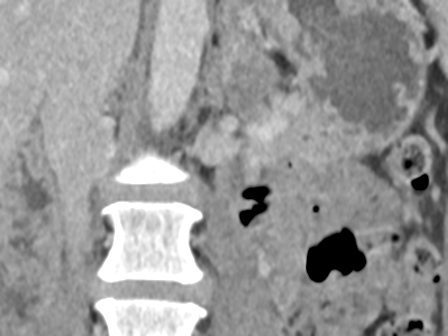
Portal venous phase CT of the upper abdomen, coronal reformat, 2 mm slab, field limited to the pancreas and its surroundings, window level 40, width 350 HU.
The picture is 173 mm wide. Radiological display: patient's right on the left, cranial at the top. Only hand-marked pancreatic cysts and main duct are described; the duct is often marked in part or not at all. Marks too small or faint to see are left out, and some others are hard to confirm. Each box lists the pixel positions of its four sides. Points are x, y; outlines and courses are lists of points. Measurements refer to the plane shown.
On this image: The main duct is cut in two separate segments on this plane, 3 to 14 mm in caliber. Position of the first duct segment: (252, 79). Second duct segment at (305, 137).
Impression: Main duct up to about 14 mm wide where seen.